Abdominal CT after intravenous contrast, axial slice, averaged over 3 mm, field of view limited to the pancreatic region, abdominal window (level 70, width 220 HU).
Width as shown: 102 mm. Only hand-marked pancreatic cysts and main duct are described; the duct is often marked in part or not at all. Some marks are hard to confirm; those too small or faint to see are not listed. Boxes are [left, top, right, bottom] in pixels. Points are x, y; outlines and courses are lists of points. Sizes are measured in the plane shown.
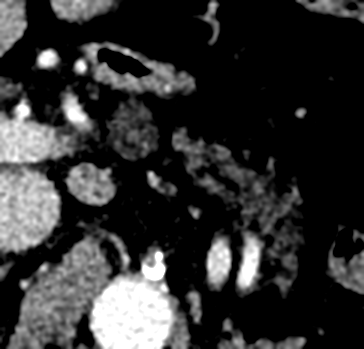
Description: There is a pancreatic cystic lesion, measuring about 18 by 14 mm on this slice. Its attenuation is about 10 HU. Cyst at [108, 98, 159, 160].
Impression: Cystic lesion in the pancreas.